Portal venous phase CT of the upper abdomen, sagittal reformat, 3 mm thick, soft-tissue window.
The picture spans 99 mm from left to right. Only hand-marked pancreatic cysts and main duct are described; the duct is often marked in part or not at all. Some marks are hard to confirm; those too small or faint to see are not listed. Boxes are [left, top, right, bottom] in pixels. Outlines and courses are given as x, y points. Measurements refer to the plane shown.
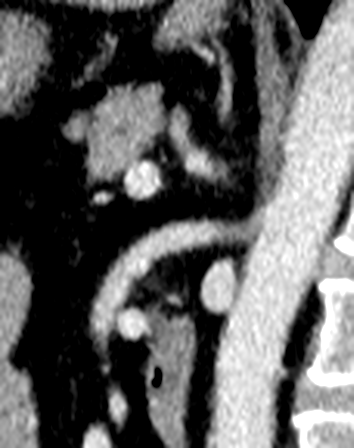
On this image: This plane does not pass through a cyst. The main duct crosses this plane, about 2 mm wide. Main duct at (120, 130).
Summary: Main pancreatic duct up to about 2 mm in this view.